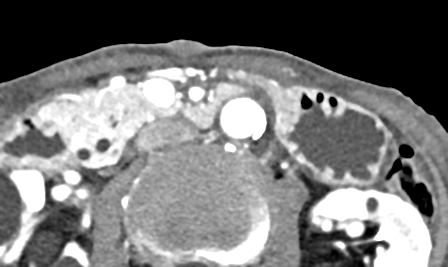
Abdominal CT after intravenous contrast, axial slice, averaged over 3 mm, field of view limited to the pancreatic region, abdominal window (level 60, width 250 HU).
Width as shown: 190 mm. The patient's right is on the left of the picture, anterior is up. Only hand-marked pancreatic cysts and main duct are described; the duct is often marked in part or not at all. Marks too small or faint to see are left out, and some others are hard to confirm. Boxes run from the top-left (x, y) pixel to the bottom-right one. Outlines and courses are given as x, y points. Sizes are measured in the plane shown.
{"main duct": "The main duct crosses this plane, about 5 mm wide.", "position": "Main duct at (103, 145).", "impression": "Main pancreatic duct up to about 5 mm in this view."}